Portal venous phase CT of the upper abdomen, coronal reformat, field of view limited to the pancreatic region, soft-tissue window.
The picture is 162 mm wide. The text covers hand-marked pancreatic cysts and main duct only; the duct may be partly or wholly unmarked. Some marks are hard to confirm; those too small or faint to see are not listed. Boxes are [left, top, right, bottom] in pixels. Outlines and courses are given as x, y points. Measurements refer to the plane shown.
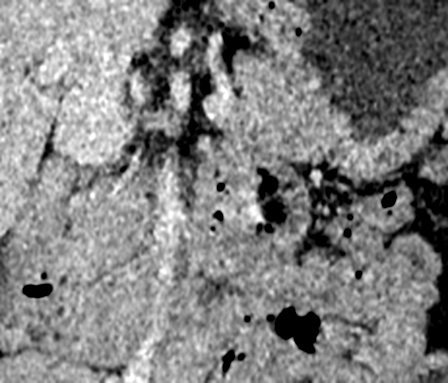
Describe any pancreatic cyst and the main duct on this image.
Pancreatic cystic lesion, about 6 by 3 mm in this plane. Position of the cyst: [63, 221, 71, 235].